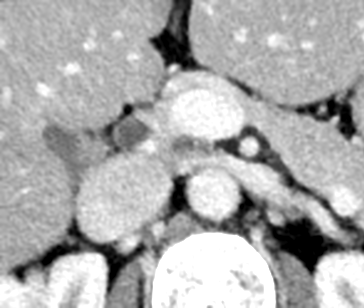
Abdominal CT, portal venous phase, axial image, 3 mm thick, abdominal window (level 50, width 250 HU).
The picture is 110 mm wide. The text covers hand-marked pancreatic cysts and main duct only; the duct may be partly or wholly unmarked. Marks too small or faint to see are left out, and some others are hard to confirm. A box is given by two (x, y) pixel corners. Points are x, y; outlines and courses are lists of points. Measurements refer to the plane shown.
FINDINGS: This slice shows a cystic lesion in the pancreas, about 4 mm. Position of the cyst: (177, 143).
Conclusion: Pancreatic cystic lesion.